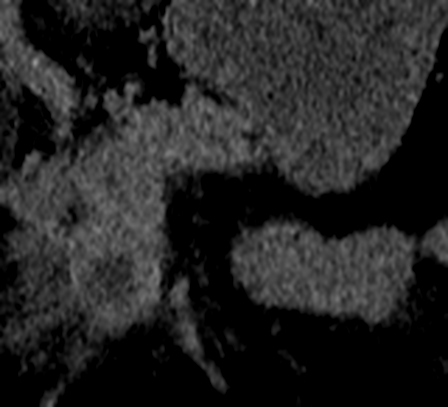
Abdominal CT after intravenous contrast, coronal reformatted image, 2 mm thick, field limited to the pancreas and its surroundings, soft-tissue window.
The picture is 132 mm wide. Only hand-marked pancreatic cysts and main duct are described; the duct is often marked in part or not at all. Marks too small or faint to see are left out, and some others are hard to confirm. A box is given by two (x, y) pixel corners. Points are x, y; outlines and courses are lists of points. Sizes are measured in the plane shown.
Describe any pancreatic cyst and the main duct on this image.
This plane shows a cyst in the pancreas, about 18 by 13 mm. Its attenuation is about 0 HU. The edge of the cyst runs through (115, 256) (123, 256) (133, 262) (132, 279) (141, 286) (136, 296) (103, 301) (96, 301) (87, 297) (82, 292) (82, 286) (87, 280) (92, 268) (95, 265) (107, 262).